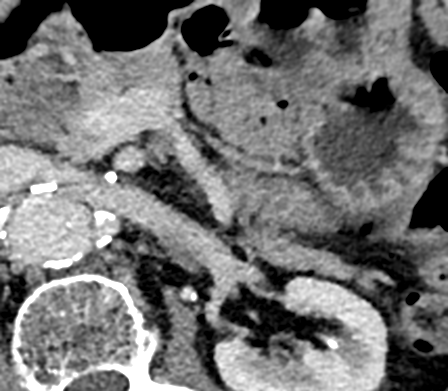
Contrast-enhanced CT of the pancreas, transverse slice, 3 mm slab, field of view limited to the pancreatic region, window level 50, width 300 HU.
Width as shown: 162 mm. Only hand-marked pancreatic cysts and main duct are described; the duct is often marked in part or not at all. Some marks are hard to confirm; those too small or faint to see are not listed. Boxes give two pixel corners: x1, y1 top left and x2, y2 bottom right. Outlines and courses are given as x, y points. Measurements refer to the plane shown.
On this image: This slice does not pass through a cyst. The main pancreatic duct is cut across, about 3 mm wide. Position of the main duct: (127, 87).
Conclusion: Main duct up to about 3 mm wide where seen.